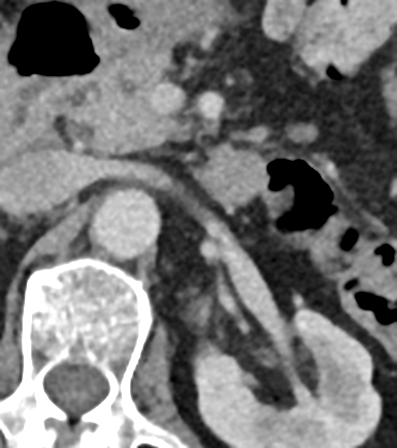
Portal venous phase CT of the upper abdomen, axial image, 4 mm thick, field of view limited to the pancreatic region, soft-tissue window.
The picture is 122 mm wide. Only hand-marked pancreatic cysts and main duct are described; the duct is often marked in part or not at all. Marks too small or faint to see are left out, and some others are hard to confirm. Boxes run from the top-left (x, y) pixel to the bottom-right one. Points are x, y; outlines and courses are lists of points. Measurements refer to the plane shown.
Findings: This slice does not pass through a cyst. The main duct crosses this plane, about 4 mm in diameter. Main duct at (127, 87).
IMPRESSION: Main duct up to about 4 mm wide where seen.